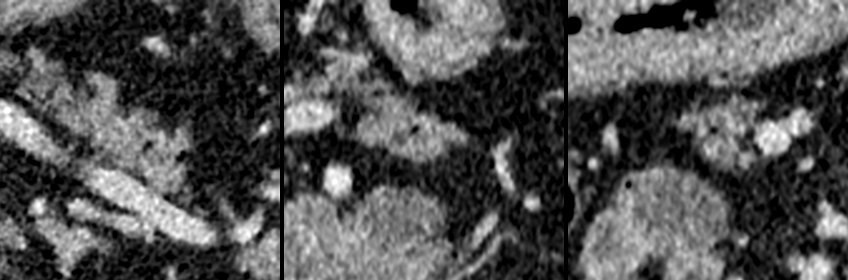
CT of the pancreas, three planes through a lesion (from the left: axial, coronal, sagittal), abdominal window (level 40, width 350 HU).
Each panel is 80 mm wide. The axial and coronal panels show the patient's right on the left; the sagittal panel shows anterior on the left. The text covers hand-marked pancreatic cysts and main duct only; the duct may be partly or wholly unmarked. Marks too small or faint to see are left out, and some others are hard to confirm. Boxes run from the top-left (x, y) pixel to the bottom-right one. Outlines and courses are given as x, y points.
On this image: All three panels show a cystic lesion in the pancreas. On these planes it measures about 3 mm transverse, 4 mm anteroposterior and 4 mm craniocaudal. Cyst on the axial panel: (147, 144). Cyst on the coronal panel at (413, 128). Cyst on the sagittal panel at (713, 129).
Conclusion: Pancreatic cystic lesion, up to 4 mm.